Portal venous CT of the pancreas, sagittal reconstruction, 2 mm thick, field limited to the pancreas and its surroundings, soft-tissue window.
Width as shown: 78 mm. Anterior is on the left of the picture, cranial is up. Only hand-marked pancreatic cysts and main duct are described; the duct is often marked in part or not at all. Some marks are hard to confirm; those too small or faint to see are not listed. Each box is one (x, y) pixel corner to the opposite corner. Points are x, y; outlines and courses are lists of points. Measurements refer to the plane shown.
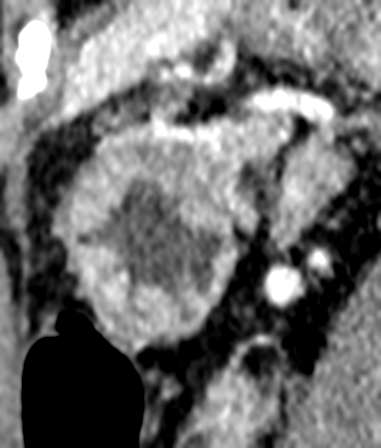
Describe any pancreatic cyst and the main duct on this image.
A cystic lesion is seen in the pancreas; it measures about 10 x 9 mm here. It measures about 0 HU. Cyst at (234, 157) to (277, 201).